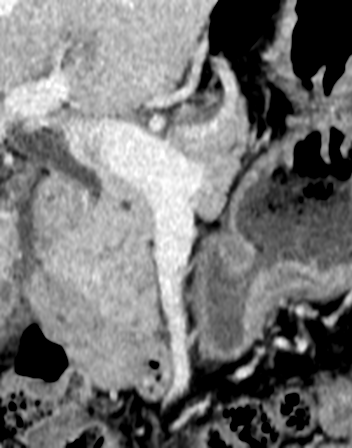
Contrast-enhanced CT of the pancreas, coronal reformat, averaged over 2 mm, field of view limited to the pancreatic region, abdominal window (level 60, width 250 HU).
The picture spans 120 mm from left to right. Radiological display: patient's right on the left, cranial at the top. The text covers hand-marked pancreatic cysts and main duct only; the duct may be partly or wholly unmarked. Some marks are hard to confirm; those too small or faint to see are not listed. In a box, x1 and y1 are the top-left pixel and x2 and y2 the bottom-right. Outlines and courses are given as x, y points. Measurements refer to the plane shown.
On this image: No pancreatic cyst is seen on this plane. The main pancreatic duct is cut across, about 3 mm in caliber. Position of the main duct: (126, 206).
Conclusion: Main pancreatic duct up to about 3 mm in this view.